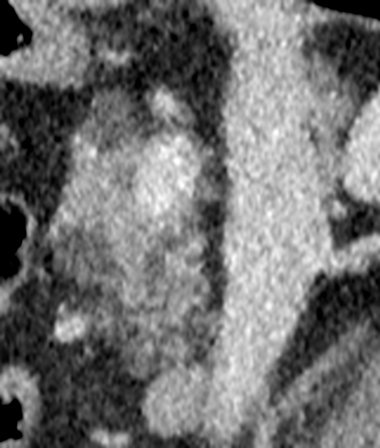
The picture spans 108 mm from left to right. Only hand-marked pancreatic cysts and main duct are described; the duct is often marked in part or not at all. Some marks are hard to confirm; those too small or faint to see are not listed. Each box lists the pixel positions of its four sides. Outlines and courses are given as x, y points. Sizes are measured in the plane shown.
Portal venous CT of the pancreas, sagittal reconstruction, averaged over 2 mm, abdominal window (level 40, width 350 HU).
Description: There are four pancreatic cystic lesions in view. They are listed from left to right on the picture. The first measures about 2.1 x 1.6 cm. The second measures about 19 by 15 mm. The third measures about 12 by 8 mm. The fourth is about 6 by 4 mm. The first measures about 10 HU. The second measures about 5 HU. The edge of the first cyst runs through (78, 223) (83, 223) (88, 228) (93, 227) (97, 223) (101, 224) (105, 235) (110, 241) (111, 251) (119, 264) (118, 269) (109, 274) (100, 275) (71, 275) (67, 273) (58, 262) (65, 255) (51, 244) (58, 236) (61, 227) (71, 229). Outline of the second cyst: (106, 97) (113, 100) (123, 98) (128, 101) (129, 107) (123, 114) (130, 121) (132, 128) (138, 132) (138, 135) (129, 140) (121, 149) (111, 156) (100, 158) (98, 157) (98, 147) (91, 138) (94, 120) (90, 114) (91, 110). Outline of the third cyst: (149, 251) (154, 251) (163, 257) (165, 276) (169, 283) (163, 283) (152, 291) (147, 288) (143, 280) (146, 256). Position of the fourth cyst: left=160, top=235, right=178, bottom=247.
Conclusion: Four pancreatic cysts in this view.